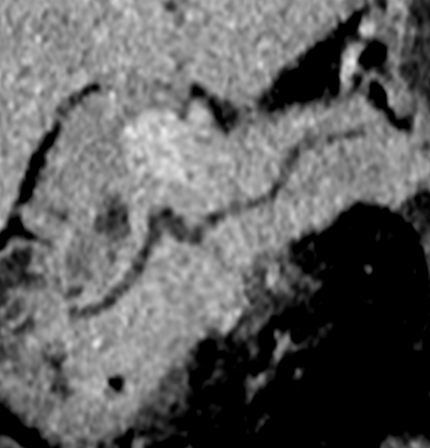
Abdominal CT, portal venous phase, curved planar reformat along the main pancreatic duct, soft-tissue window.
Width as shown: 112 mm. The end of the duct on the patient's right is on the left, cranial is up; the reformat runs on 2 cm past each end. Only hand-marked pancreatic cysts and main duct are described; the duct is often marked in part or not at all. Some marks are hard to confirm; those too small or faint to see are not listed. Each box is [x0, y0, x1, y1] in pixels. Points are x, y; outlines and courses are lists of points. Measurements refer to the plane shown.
This reformat shows two cystic lesions in the pancreas. They are listed from left to right on the picture. The first measures about 4 mm. The first lies cranial to the duct, in the left third of the reformat. The second measures about 5 mm. The second lies caudal to the duct, in the left third of the reformat. The main duct can be followed for about 90 mm on this reformat, 2 to 4 mm in caliber. First cyst at (76, 291). Second cyst: (116, 382). The main duct runs through 75,313 129,279 174,222 237,207 291,158 354,134.